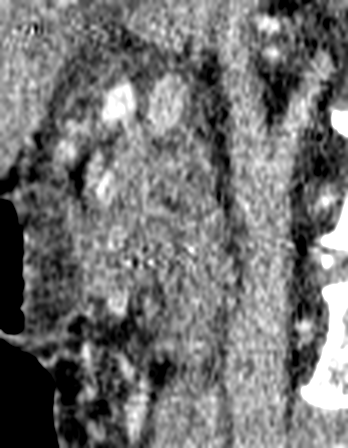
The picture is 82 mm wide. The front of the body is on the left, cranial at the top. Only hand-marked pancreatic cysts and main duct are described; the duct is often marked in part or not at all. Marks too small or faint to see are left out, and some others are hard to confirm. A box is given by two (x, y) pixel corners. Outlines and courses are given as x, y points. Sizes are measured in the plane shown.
Portal venous phase CT of the upper abdomen, sagittal reformat, field limited to the pancreas and its surroundings, window level 70, width 220 HU.
Findings: This plane does not pass through a cyst. The main pancreatic duct meets this plane in two places, about 3 mm in caliber. Position of the first duct segment: (118, 206). Second duct segment at (175, 207).
Summary: Main pancreatic duct up to about 3 mm in this view.